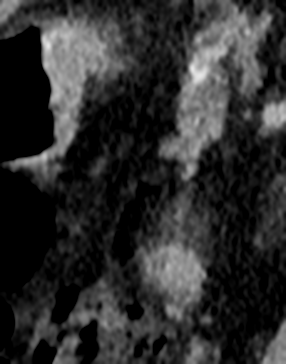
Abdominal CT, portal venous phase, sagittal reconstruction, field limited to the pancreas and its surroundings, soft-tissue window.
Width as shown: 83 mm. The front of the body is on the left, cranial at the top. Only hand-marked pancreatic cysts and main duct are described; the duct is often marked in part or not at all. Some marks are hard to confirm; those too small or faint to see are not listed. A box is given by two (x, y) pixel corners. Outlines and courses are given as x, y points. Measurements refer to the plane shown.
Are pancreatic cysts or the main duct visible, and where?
A cyst is seen in the pancreas; it measures about 10 by 8 mm here. Cyst at (195, 75)-(230, 102).